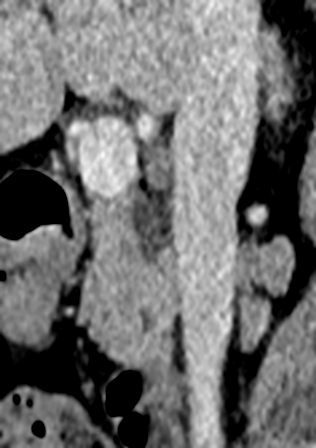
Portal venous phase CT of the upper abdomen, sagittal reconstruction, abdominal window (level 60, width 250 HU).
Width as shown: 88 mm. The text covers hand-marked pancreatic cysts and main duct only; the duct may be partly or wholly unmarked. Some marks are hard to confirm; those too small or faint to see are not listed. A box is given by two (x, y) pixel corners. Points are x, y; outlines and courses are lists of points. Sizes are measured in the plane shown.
This plane does not pass through a cyst. The main pancreatic duct is cut across, about 3 mm in caliber. Main duct at (147, 324).